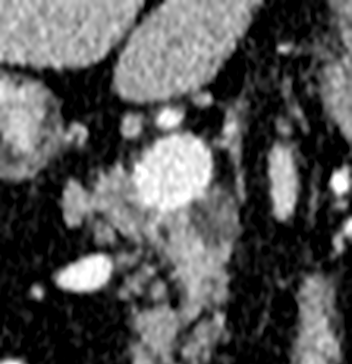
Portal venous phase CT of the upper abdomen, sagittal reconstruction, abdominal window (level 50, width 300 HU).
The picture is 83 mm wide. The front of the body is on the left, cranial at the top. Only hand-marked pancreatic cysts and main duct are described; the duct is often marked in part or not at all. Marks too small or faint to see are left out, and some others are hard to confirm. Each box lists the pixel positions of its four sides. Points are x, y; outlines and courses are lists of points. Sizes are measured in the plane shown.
This plane shows a cyst in the pancreas, about 13 x 12 mm. Its attenuation is about 10 HU. The main pancreatic duct is cut across, about 2 mm wide. Cyst at left=189, top=200, right=236, bottom=250. Position of the main duct: (131, 207).